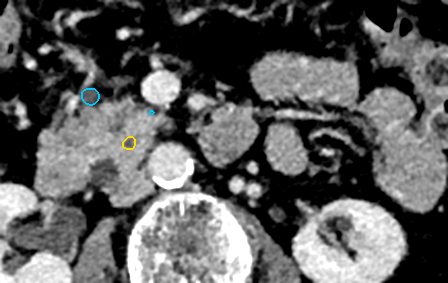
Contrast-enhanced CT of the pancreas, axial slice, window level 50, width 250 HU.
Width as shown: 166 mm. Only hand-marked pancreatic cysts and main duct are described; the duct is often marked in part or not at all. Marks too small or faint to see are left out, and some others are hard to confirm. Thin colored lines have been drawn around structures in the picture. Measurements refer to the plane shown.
The structure outlined in blue is a cystic lesion of the pancreas. The structure outlined in yellow is the main pancreatic duct. This slice shows a cyst in the pancreas, about 6 mm. The main pancreatic duct is cut across, about 4 mm in diameter.